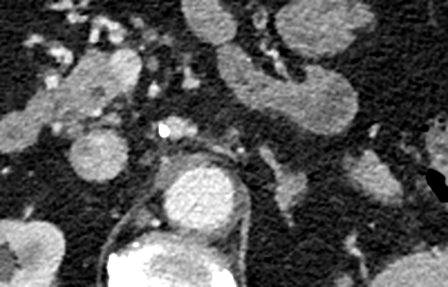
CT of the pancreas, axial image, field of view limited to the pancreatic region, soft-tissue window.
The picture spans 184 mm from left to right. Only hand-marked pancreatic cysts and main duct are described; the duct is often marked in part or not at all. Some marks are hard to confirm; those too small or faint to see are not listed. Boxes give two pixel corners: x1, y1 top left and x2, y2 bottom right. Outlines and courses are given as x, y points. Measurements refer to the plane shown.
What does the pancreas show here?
This slice does not pass through a cyst. The main duct crosses this plane, about 5 mm in diameter. Main duct at (96, 92).